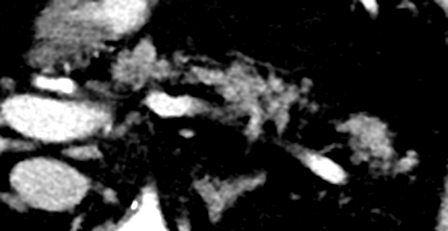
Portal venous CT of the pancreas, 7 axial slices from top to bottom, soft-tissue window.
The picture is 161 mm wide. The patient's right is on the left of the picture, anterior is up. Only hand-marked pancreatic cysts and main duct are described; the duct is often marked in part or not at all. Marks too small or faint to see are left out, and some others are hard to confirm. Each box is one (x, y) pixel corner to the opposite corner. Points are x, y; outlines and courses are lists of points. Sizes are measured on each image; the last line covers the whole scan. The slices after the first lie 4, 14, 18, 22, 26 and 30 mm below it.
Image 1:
This slice does not pass through a cyst. The main duct crosses this plane, about 3 mm in diameter. Main duct: (129, 68).
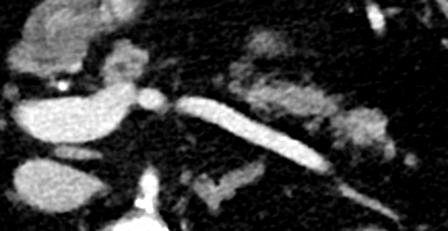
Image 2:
No pancreatic cyst is seen on this slice. The main duct crosses this plane, about 3 mm in caliber. Position of the main duct: (120, 66).
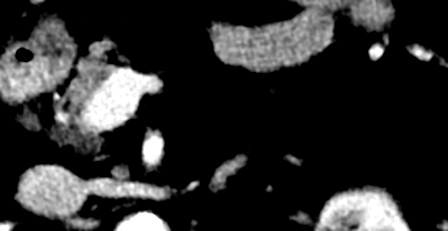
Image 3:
The main duct crosses this plane, about 2 mm wide. Position of the main duct: (101, 75).
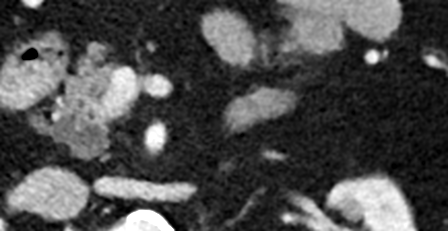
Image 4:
Pancreatic cystic lesion, about 19 by 9 mm in this plane. Its attenuation is about 15 HU. The main pancreatic duct is cut across, about 2 mm in caliber. The edge of the cyst runs through 62,120 71,120 77,128 80,128 86,124 97,125 102,132 100,151 96,153 92,152 83,146 77,146 69,140 58,135 54,131 54,128 56,124. Main duct: (93, 87).
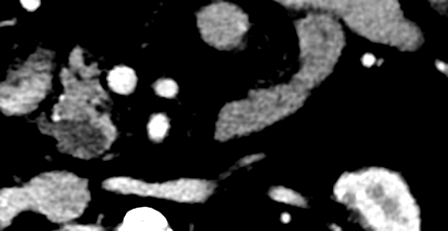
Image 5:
Pancreatic cystic lesion, about 1.8 x 1.2 cm in this plane. Its attenuation is about 15 HU. Outline of the cyst: 83,118 87,118 90,124 99,129 104,137 102,148 94,154 89,153 82,147 74,149 72,145 62,136 58,127 58,124 62,121.
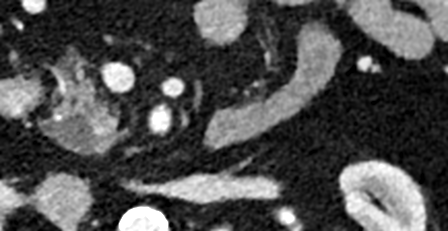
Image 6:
Pancreatic cystic lesion, about 16 x 12 mm in this plane. The main duct crosses this plane, about 2 mm in caliber. The edge of the cyst runs through 77,113 82,114 86,117 92,130 100,139 98,143 91,149 82,150 71,143 64,141 59,134 59,128 66,117. Main duct at (86, 105).
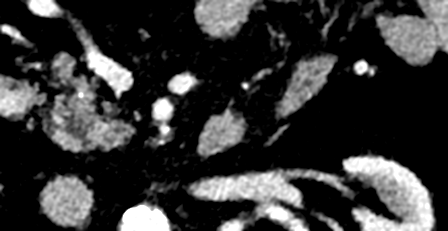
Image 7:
A cystic lesion is seen in the pancreas; it measures about 13 x 8 mm here. Outline of the cyst: 70,112 73,112 85,123 90,122 91,124 86,135 88,140 87,143 81,144 77,138 73,137 65,131 65,123 63,117.
Summary: One cystic lesion in the pancreas, 24 mm. The main duct measures up to about 3 mm.